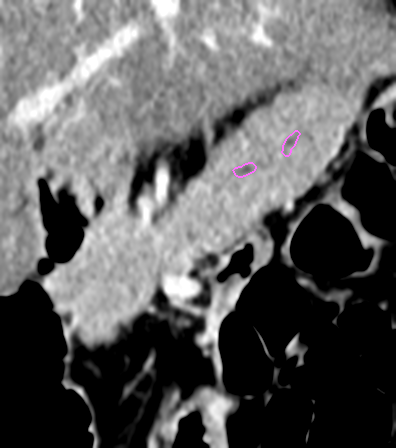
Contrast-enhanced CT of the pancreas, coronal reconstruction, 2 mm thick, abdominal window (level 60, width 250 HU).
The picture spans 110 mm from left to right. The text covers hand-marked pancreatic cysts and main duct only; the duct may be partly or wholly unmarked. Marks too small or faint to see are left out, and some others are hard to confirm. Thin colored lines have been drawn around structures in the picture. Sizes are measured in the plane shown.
FINDINGS: The structure outlined in pink is the main pancreatic duct. The main pancreatic duct meets this plane in two places, about 2 mm in caliber.
Impression: Main duct up to about 2 mm wide where seen.